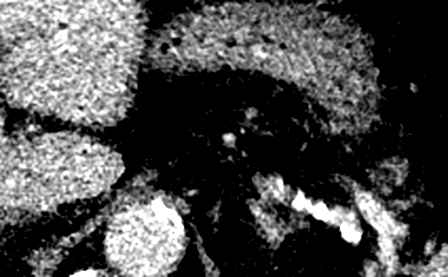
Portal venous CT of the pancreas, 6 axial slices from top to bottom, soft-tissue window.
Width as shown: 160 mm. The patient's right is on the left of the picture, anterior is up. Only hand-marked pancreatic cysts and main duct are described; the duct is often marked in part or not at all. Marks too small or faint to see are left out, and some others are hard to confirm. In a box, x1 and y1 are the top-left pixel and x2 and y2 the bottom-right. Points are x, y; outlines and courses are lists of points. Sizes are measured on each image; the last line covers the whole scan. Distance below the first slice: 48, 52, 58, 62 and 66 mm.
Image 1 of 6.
A cystic lesion is seen in the pancreas; it measures about 7 x 6 mm here. Position of the cyst: x1=378 y1=168 x2=396 y2=184.
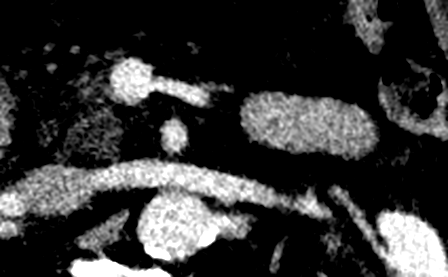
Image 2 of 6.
This slice shows a cystic lesion in the pancreas, about 18 by 14 mm. Position of the cyst: x1=68 y1=117 x2=118 y2=156.
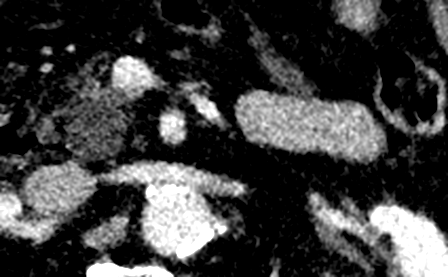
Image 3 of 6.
Pancreatic cystic lesion, about 2.3 x 2.2 cm in this plane. Cyst: x1=67 y1=100 x2=127 y2=158.
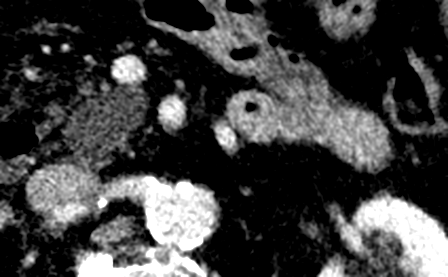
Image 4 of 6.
Pancreatic cystic lesion, about 33 by 22 mm in this plane. Cyst at x1=64 y1=87 x2=146 y2=163.
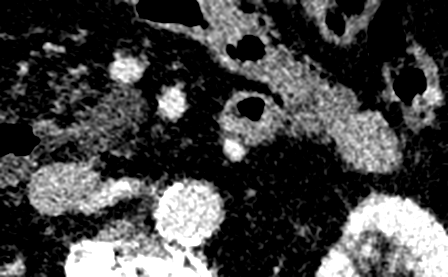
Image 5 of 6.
A cystic lesion is seen in the pancreas; it measures about 29 x 16 mm here. Position of the cyst: x1=76 y1=87 x2=145 y2=152.
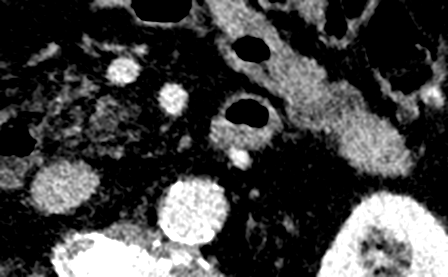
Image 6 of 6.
This slice shows a cystic lesion in the pancreas, about 16 by 8 mm. Cyst at x1=96 y1=107 x2=137 y2=131.
Impression: Two pancreatic cysts; the largest measures up to 37 mm.